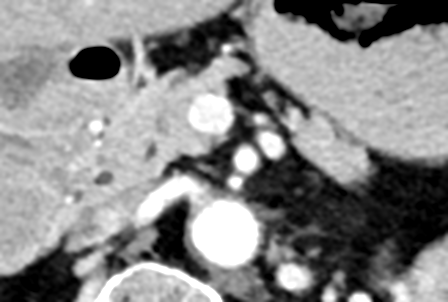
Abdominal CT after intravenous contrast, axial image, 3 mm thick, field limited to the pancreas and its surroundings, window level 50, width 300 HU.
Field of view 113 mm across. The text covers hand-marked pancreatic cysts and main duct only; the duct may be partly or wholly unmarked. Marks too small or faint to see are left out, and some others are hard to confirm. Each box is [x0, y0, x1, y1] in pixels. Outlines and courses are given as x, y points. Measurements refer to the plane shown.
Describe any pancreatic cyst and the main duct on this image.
No pancreatic cyst is seen on this slice. The main pancreatic duct is cut across, about 3 mm in diameter. Main duct at (152, 149).